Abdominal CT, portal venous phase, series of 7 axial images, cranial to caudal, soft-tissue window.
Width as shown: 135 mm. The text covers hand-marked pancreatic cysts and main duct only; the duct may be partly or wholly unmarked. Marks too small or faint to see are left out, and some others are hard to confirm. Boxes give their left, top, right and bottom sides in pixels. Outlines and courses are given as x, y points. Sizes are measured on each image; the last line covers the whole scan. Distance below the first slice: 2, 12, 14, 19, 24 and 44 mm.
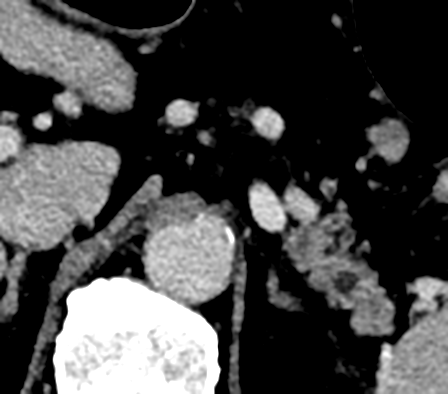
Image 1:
This slice shows two cysts in the pancreas. They are listed from left to right on the picture. The first is about 8 by 7 mm. The second measures about 4 mm. The first measures about 5 HU, against about 60 HU in the tissue around it. First cyst: left=333, top=271, right=357, bottom=293. Second cyst at (359, 252).
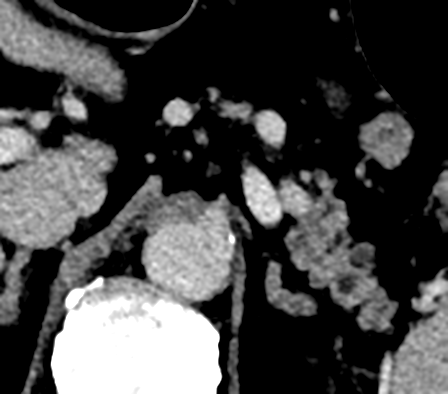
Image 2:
This slice shows two cysts in the pancreas. From left to right on the picture: The first measures about 7 mm. The second measures about 7 x 6 mm. The first and second are under 3 mm apart and together measure about 15 x 8 mm. First cyst at left=335, top=272, right=356, bottom=293. Second cyst at left=350, top=247, right=369, bottom=267.
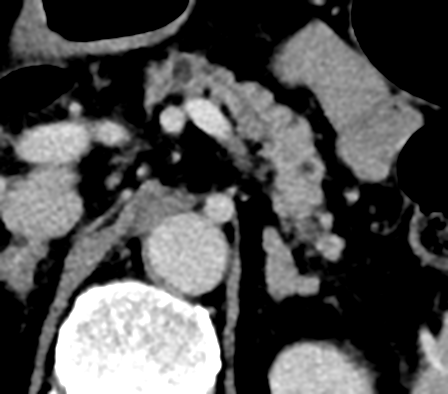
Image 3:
Two pancreatic cysts are seen on this slice. From left to right on the picture: The first measures about 8 x 7 mm. The second is about 6 by 5 mm. The first measures about 0 HU. The main pancreatic duct is cut across, about 2 mm wide. First cyst: left=172, top=57, right=191, bottom=82. Position of the second cyst: left=297, top=160, right=313, bottom=177. Position of the main duct: (242, 100).
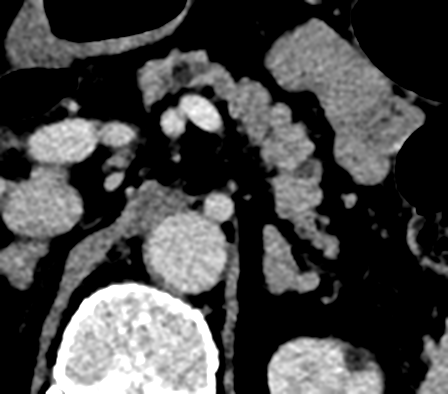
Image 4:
This slice shows two cysts in the pancreas. From left to right on the picture: The first is about 8 x 6 mm. The second measures about 8 by 6 mm. The attenuation of the first is about 0 HU. The main duct crosses this plane, about 3 mm in diameter. First cyst: left=172, top=61, right=192, bottom=85. Second cyst at left=293, top=159, right=314, bottom=178. Main duct at (200, 68).
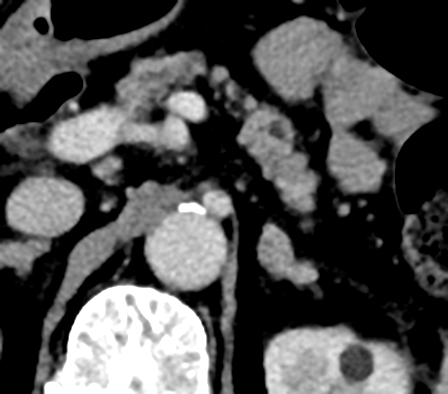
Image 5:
Pancreatic cyst, about 6 x 5 mm in this plane. The main pancreatic duct is cut across, about 3 mm in diameter. Cyst: left=268, top=121, right=283, bottom=138. Main duct: (152, 75).
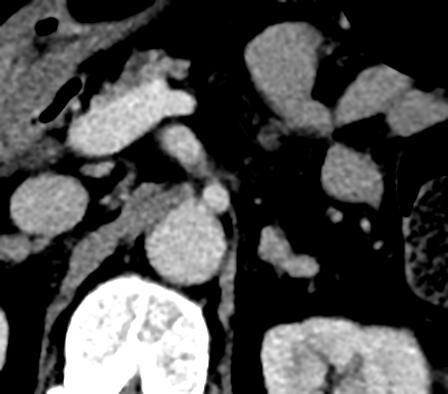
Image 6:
A cyst is seen in the pancreas; it measures about 8 by 5 mm here. The main pancreatic duct is cut across, about 2 mm in diameter. Cyst: left=125, top=51, right=149, bottom=74. Main duct at (133, 81).
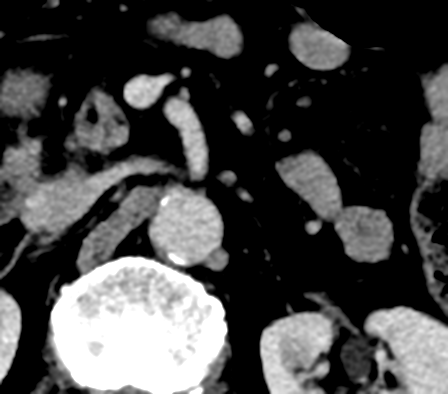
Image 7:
This slice shows a cyst in the pancreas, about 7 by 5 mm. Cyst: left=84, top=103, right=98, bottom=126.
Summary: Seven pancreatic cysts; the largest measures up to 14 mm. Main pancreatic duct up to about 3 mm.